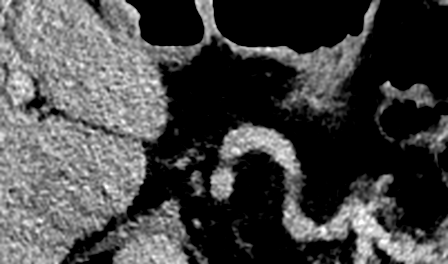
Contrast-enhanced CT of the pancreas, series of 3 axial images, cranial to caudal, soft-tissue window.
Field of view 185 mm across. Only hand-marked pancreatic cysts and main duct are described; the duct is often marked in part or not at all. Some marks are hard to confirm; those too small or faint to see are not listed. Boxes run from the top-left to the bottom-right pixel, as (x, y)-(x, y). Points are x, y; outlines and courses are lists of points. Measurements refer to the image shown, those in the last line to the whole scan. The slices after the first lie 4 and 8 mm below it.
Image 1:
Pancreatic cyst, about 11 x 10 mm in this plane. Cyst at (351, 175)-(374, 199).
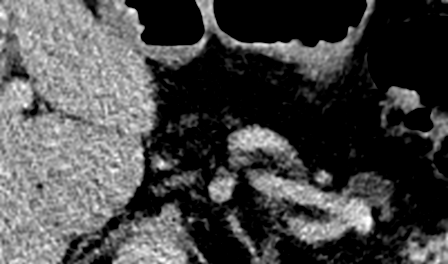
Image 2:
Pancreatic cyst, about 18 x 10 mm in this plane. Its attenuation is about 0 HU. Cyst at (348, 173)-(391, 198).
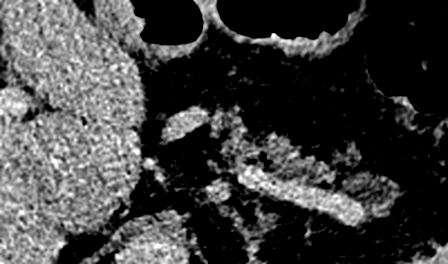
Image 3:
This slice shows a cyst in the pancreas, about 19 x 12 mm. Cyst at (348, 177)-(392, 205).
Impression: Pancreatic cyst, up to 21 mm.